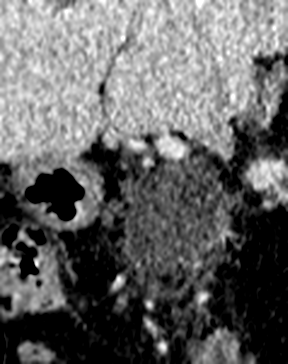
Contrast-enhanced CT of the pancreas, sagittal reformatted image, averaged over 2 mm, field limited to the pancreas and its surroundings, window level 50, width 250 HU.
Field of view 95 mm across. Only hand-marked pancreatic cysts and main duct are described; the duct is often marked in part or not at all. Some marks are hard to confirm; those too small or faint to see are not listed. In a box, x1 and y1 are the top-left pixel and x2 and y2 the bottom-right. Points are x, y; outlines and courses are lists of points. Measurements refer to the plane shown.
There is a pancreatic cystic lesion, measuring about 4.7 x 3.4 cm on this plane. It measures about 5 HU. The edge of the cyst runs through 185,160 215,170 222,197 231,201 215,215 219,234 200,246 199,251 204,256 193,261 187,269 171,270 158,276 157,286 162,292 151,296 148,295 148,288 135,283 134,277 129,274 129,266 119,259 119,240 130,214 123,192.